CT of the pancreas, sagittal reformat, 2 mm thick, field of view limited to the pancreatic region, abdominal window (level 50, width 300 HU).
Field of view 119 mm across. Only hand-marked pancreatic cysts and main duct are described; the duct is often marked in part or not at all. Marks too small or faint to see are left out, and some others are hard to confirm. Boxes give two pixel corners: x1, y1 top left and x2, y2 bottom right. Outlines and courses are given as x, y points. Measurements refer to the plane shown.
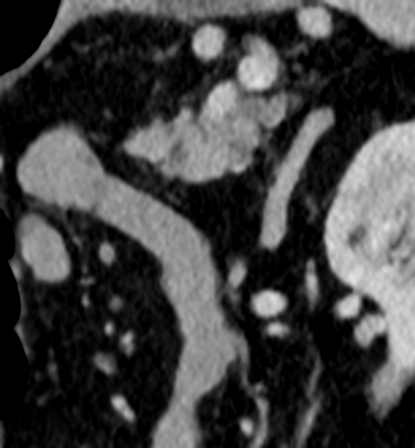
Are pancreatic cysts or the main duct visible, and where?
A cystic lesion is seen in the pancreas; it measures about 8 x 6 mm here. Cyst: x1=168 y1=139 x2=188 y2=164.